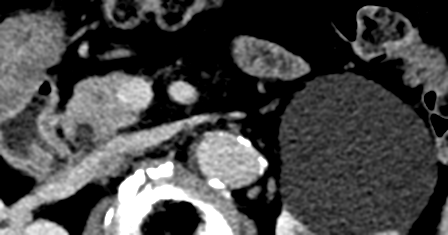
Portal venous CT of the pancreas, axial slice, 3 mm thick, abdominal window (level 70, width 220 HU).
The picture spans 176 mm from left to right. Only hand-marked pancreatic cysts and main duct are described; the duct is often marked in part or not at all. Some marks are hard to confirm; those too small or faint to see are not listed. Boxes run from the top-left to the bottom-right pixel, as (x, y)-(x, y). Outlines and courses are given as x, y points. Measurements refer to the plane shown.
Findings: The main duct crosses this plane, about 2 mm in diameter. Main duct at (101, 93).
Summary: Main duct up to about 2 mm wide where seen.